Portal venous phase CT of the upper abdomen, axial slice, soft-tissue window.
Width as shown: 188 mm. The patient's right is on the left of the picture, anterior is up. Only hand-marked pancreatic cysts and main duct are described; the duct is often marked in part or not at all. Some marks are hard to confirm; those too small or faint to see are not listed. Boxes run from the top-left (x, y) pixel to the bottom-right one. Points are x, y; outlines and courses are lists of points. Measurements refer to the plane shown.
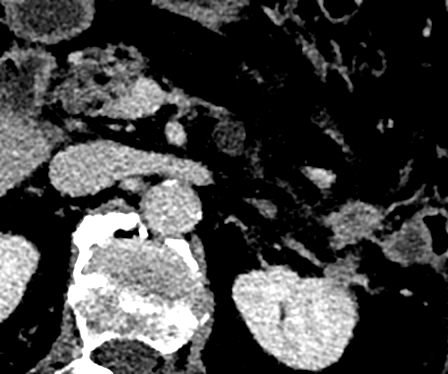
{"cysts": "There is a pancreatic cystic lesion, measuring about 16 x 14 mm on this slice.", "measurements": "It measures about 0 HU.", "position": "Outline of the cyst: 224,119 237,120 241,122 244,127 243,148 238,152 233,153 220,150 212,139 212,131 214,127.", "impression": "Pancreatic cystic lesion."}